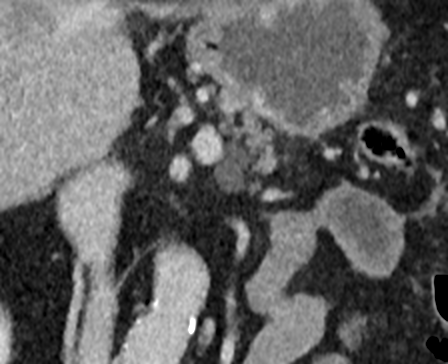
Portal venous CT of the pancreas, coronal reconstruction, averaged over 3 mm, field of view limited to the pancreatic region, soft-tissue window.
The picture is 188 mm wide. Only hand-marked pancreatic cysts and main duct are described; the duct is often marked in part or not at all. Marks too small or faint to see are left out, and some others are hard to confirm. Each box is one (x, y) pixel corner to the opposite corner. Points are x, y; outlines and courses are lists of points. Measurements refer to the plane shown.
On this image: There is a pancreatic cystic lesion, measuring about 22 by 13 mm on this plane. It measures about 5 HU. The edge of the cyst runs through 233,139 235,139 241,147 248,151 249,161 242,168 243,176 242,186 234,191 228,191 224,189 217,182 214,176 214,170 223,154 222,148 223,145.
Conclusion: Cystic lesion in the pancreas.